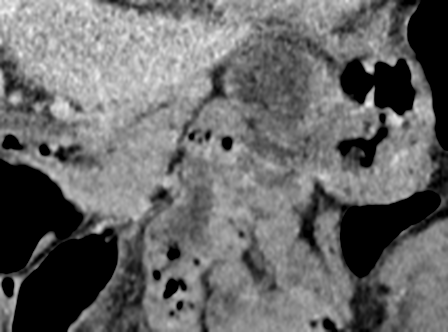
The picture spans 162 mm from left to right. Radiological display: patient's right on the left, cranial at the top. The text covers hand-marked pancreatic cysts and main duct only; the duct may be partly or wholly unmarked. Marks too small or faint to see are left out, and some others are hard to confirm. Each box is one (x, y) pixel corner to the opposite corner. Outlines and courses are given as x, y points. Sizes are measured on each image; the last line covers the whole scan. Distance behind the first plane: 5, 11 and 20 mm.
Abdominal CT, portal venous phase, 4 coronal reformats from front to back, soft-tissue window.
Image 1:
There is a pancreatic cystic lesion, measuring about 5 mm on this plane. The main pancreatic duct runs in this plane for about 14 mm, about 3 mm in caliber. Cyst: (111, 149). The main duct runs through 137,119 164,105.
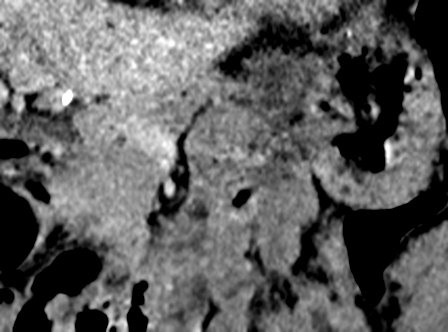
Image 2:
The main pancreatic duct meets this plane in two places, about 3 mm in diameter. First duct segment at (121, 138). Second duct segment at (184, 93).
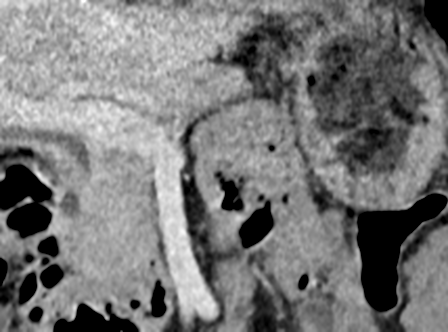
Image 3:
This plane shows a cystic lesion in the pancreas, about 12 x 7 mm. The main duct crosses this plane, about 3 mm in diameter. Cyst at (60, 189) to (79, 219). Main duct at (201, 82).
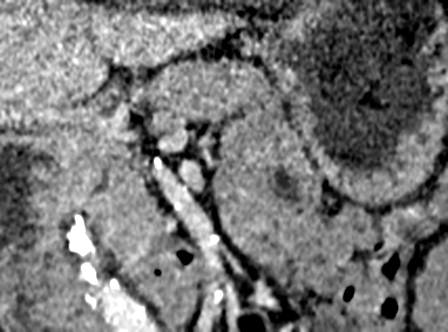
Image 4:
This plane does not pass through a cyst. The main pancreatic duct meets this plane in two places, about 4 mm in diameter. First duct segment: (103, 184). Position of the second duct segment: (228, 82).
Conclusion: Two cystic lesions of the pancreas, the largest 13 mm. Main pancreatic duct up to about 4 mm.